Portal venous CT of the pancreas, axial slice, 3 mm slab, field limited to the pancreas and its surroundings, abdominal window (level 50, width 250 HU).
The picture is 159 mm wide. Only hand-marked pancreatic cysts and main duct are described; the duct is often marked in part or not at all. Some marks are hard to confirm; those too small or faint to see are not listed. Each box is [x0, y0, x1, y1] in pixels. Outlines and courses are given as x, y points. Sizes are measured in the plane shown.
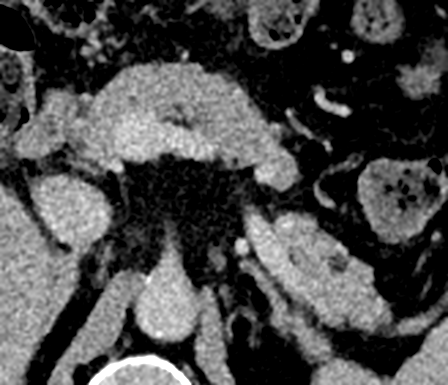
On this image: This slice shows a cystic lesion in the pancreas, about 8 mm. It measures about 0 HU. Cyst at [328, 253, 348, 274].
Conclusion: Cystic lesion in the pancreas.